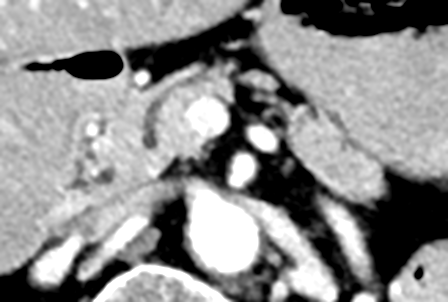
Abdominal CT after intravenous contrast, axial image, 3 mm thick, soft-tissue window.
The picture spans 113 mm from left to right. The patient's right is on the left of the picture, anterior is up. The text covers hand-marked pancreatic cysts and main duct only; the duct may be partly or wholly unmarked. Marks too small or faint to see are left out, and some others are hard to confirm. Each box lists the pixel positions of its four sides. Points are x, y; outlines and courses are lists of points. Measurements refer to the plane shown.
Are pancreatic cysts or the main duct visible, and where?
This slice does not pass through a cyst. The main duct is cut in two separate segments on this slice, about 3 mm wide. Course of the first duct segment: (149, 142) (154, 107). Second duct segment: (191, 80).